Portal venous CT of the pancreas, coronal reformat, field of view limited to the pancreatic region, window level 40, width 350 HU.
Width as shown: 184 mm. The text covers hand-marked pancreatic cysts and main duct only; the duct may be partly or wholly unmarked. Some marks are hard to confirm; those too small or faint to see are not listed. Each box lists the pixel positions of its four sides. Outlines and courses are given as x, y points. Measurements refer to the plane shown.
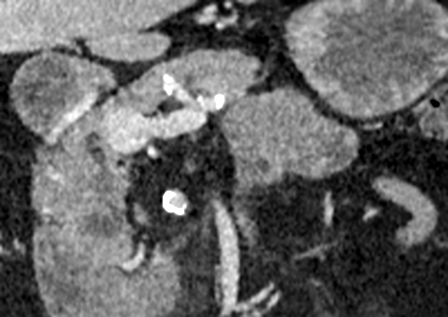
There are three pancreatic cystic lesions in view. They are listed from left to right, the upper first where one lies above another. The first measures about 7 by 5 mm. The second measures about 17 by 11 mm. The third measures about 8 x 6 mm. The distance from the first to the main pancreatic duct is about 3 mm. The second measures about 10 HU, against about 70 HU in the tissue around it. The main pancreatic duct runs in this plane for about 20 mm, about 5 mm wide. First cyst at left=95, top=180, right=109, bottom=193. Second cyst at left=81, top=213, right=121, bottom=239. Third cyst: left=183, top=73, right=196, bottom=90. Course of the main duct: (91, 137) (98, 157) (103, 169).